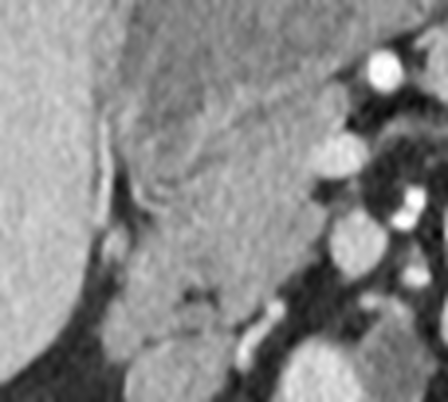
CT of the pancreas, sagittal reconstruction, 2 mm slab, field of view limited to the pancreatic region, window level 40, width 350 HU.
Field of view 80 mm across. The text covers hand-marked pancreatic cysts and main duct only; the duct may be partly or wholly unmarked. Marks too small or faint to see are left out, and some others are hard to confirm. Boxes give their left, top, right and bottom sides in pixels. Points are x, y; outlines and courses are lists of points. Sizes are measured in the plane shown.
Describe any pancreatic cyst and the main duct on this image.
The main duct crosses this plane, about 3 mm wide. Main duct: (194, 256).